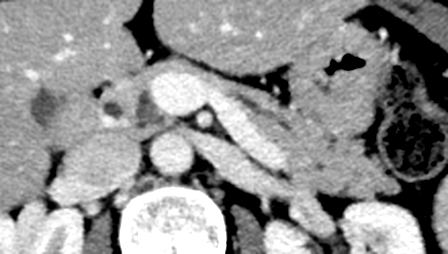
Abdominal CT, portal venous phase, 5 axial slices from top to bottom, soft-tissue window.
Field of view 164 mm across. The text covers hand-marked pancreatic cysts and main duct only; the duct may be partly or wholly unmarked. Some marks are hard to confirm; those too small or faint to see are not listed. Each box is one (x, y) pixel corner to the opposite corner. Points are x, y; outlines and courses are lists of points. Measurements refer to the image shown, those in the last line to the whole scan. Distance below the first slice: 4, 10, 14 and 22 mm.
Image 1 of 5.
There is a pancreatic cystic lesion, measuring about 15 by 11 mm on this slice. Its attenuation is about 50 HU; the surrounding tissue measures about 105 HU. The main duct is cut in three separate segments on this slice, about 4 mm in caliber. Outline of the cyst: 144,90 147,90 149,92 153,101 163,113 164,121 159,125 150,125 144,128 137,128 135,125 135,112 138,103 138,97. Course of the first duct segment: 237,96 257,109 272,115. Second duct segment: (283, 123). Position of the third duct segment: (319, 166).
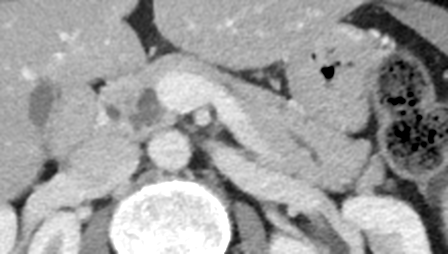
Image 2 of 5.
A cystic lesion is seen in the pancreas; it measures about 17 x 11 mm here. It measures about 40 HU. The main pancreatic duct meets this plane in two places, about 3 mm in diameter. The edge of the cyst runs through 146,88 151,88 155,92 157,98 165,109 165,113 162,120 158,123 145,126 139,130 135,130 131,125 129,117 136,110 136,103 140,95. First duct segment: (227, 85). Course of the second duct segment: 296,138 317,161.
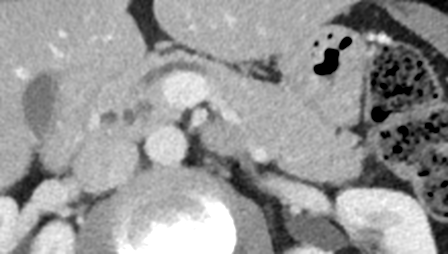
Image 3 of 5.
This slice shows a cystic lesion in the pancreas, about 7 by 6 mm. A 25 mm stretch of the main pancreatic duct lies in the plane, about 5 mm in caliber. Position of the cyst: (136, 98) to (154, 114). The main duct runs through 145,81 164,69 179,65 203,70.
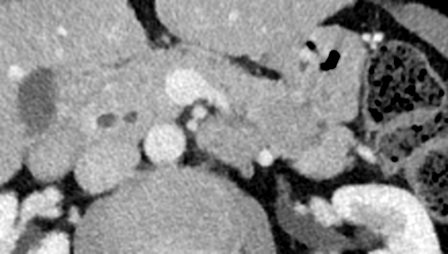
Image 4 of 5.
The main duct crosses this plane, about 2 mm in caliber. Position of the main duct: (225, 89).
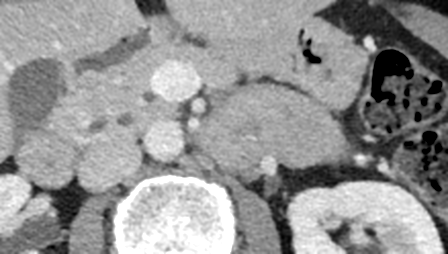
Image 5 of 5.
A cystic lesion is seen in the pancreas; it measures about 4 mm here. Cyst: (148, 97).
Conclusion: Two pancreatic cysts; the largest measures up to 22 mm. The main duct measures up to about 5 mm.